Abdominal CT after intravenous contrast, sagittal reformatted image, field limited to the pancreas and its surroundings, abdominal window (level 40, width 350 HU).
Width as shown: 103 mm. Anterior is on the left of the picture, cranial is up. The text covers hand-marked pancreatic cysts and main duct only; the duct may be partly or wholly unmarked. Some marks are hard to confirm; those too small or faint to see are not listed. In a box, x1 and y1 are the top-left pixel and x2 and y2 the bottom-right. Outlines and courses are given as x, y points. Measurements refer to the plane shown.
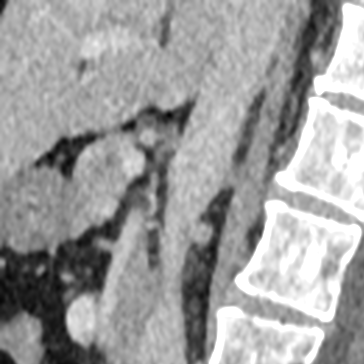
There is a pancreatic cyst, measuring about 4 mm on this plane. Position of the cyst: (109, 157).